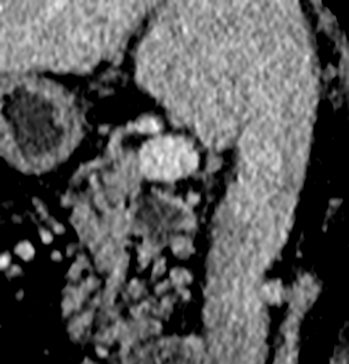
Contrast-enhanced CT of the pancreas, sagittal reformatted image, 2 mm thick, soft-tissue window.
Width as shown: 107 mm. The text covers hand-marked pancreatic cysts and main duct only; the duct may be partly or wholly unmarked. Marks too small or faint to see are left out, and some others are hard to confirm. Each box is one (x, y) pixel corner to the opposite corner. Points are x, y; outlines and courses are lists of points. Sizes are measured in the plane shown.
Findings: This plane shows a cystic lesion in the pancreas, about 1.5 x 1.2 cm. Its attenuation is about 15 HU. Cyst: (134, 199) to (181, 238).
IMPRESSION: Pancreatic cystic lesion.